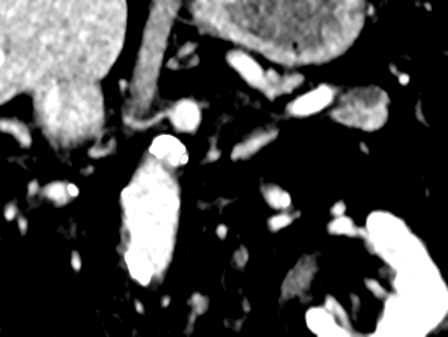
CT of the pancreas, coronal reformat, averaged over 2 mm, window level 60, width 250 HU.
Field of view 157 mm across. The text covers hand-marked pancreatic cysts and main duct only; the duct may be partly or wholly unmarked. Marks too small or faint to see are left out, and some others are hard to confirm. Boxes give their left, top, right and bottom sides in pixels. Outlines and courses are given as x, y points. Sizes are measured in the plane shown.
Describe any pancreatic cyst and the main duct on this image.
A cystic lesion is seen in the pancreas; it measures about 13 x 8 mm here. It measures about 15 HU. The edge of the cyst runs through (370, 83) (376, 83) (381, 89) (378, 101) (376, 103) (371, 106) (366, 106) (357, 99) (347, 99) (348, 96) (364, 88).